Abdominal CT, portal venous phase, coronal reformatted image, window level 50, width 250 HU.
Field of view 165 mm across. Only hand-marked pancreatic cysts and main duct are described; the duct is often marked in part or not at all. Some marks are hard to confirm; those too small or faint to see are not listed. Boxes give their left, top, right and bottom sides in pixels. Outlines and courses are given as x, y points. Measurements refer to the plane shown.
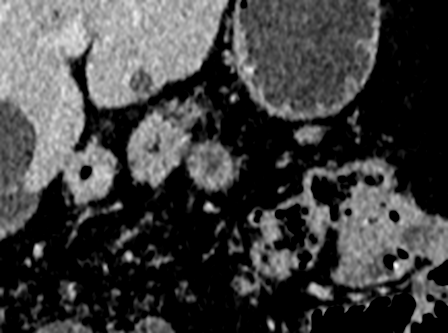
Pancreatic cyst, about 7 by 4 mm in this plane. Position of the cyst: left=149, top=139, right=159, bottom=156.